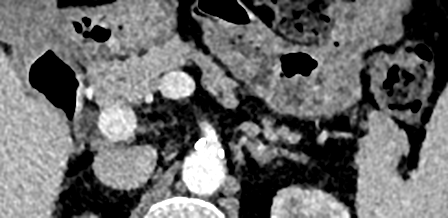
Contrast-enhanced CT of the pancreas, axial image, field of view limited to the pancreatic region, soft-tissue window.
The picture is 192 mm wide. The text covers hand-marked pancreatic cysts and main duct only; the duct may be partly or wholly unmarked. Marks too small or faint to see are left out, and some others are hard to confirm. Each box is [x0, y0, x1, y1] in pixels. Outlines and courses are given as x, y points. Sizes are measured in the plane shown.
FINDINGS: No pancreatic cyst is seen on this slice. The main duct crosses this plane, about 3 mm in caliber. Main duct: (121, 79).
IMPRESSION: Main pancreatic duct up to about 3 mm in this view.